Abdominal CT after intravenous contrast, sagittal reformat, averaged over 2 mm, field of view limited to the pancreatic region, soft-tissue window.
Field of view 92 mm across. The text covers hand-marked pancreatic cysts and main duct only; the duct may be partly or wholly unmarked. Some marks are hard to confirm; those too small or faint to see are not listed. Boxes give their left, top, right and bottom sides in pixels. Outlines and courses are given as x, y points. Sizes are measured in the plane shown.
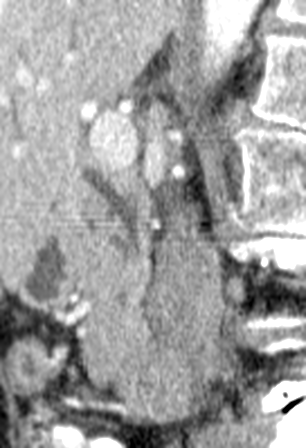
- Cysts: No pancreatic cyst is seen on this plane.
- Main duct: The main pancreatic duct runs in this plane for about 30 mm, about 4 mm in diameter.
- Position: The main duct runs through (87, 171) (107, 191) (123, 214) (134, 239).
- Impression: Main pancreatic duct up to about 4 mm in this view.